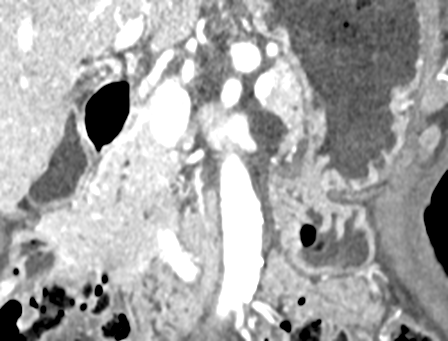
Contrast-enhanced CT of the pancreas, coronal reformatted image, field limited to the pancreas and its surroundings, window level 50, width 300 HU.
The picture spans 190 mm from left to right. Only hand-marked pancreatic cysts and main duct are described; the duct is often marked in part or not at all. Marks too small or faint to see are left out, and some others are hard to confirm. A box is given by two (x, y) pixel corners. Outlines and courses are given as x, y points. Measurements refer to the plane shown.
On this image: There is a pancreatic cystic lesion, measuring about 2.1 x 1.7 cm on this plane. Its attenuation is about 20 HU. The main pancreatic duct meets this plane in two places, about 2 mm in diameter. Cyst at (249, 109)-(287, 158). Position of the first duct segment: (127, 162). Second duct segment at (295, 108).
Conclusion: Pancreatic cystic lesion. Main pancreatic duct up to about 2 mm in this view.